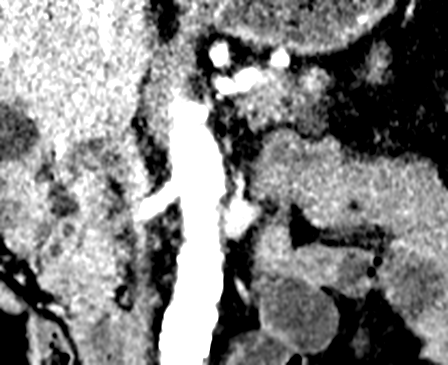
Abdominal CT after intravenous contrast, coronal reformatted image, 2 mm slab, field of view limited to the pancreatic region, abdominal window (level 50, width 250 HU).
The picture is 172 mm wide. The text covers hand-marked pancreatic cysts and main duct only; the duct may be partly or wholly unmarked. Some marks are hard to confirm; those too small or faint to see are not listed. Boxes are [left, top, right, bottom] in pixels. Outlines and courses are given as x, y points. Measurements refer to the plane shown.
This plane shows two cysts in the pancreas. From left to right on the picture: The first measures about 10 x 7 mm. The second measures about 1.5 x 1.2 cm. The attenuation of the first is about -5 HU; the surrounding tissue measures about 100 HU. The attenuation of the second is about 10 HU. First cyst at [51, 198, 76, 216]. Second cyst at [291, 105, 328, 132].